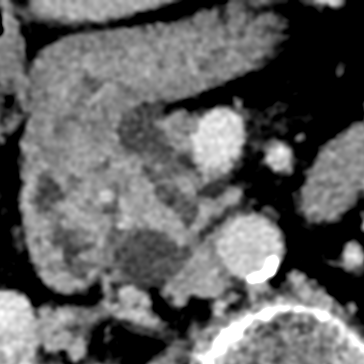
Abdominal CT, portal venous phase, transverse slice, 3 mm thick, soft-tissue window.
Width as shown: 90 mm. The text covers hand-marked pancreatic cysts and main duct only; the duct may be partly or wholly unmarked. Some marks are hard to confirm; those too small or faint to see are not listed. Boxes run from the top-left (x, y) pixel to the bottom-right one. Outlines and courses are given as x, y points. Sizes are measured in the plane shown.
On this image: A cyst is seen in the pancreas; it measures about 1.6 x 1.2 cm here. It measures about 10 HU. The main pancreatic duct runs in this plane for about 20 mm, 5 to 7 mm in diameter. Outline of the cyst: 144,103 155,109 156,123 163,131 171,148 169,156 156,157 149,153 129,152 122,146 118,138 117,126 121,116 127,110. The main duct runs through 148,166 166,194 187,221.
IMPRESSION: Cyst in the pancreas. Main duct up to about 7 mm wide where seen.